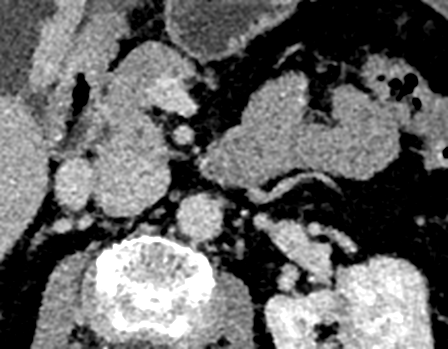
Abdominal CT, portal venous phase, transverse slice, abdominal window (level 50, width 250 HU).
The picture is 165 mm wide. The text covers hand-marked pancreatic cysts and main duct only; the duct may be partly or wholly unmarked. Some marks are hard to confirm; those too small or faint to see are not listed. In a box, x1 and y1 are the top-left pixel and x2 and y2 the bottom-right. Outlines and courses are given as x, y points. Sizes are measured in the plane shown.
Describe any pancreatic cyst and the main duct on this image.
The main duct crosses this plane, about 3 mm in diameter. Main duct: (139, 131).